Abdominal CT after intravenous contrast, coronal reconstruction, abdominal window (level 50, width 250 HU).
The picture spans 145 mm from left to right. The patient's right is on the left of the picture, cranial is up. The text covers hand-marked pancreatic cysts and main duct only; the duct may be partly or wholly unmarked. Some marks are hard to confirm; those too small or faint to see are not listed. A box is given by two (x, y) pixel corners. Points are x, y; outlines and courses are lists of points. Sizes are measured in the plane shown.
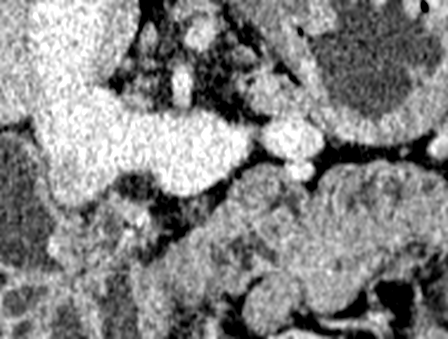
There is a pancreatic cystic lesion, measuring about 5 mm on this plane. The main duct crosses this plane, about 3 mm in diameter. Cyst: (111, 218). Main duct at (283, 87).